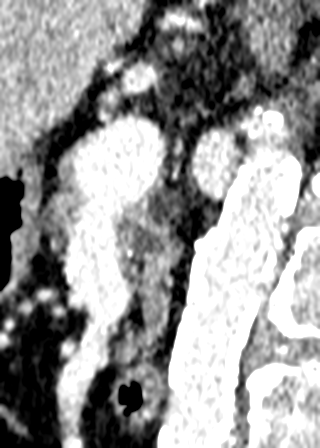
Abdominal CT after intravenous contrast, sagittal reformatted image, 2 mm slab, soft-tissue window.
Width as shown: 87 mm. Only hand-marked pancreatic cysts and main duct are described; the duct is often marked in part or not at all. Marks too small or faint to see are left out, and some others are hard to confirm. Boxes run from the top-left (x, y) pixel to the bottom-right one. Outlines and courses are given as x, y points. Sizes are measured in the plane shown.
FINDINGS: Pancreatic cystic lesion, about 10 by 6 mm in this plane. The edge of the cyst runs through 137,228 146,230 160,241 164,247 163,251 136,251 133,243 134,233.
IMPRESSION: Pancreatic cystic lesion.